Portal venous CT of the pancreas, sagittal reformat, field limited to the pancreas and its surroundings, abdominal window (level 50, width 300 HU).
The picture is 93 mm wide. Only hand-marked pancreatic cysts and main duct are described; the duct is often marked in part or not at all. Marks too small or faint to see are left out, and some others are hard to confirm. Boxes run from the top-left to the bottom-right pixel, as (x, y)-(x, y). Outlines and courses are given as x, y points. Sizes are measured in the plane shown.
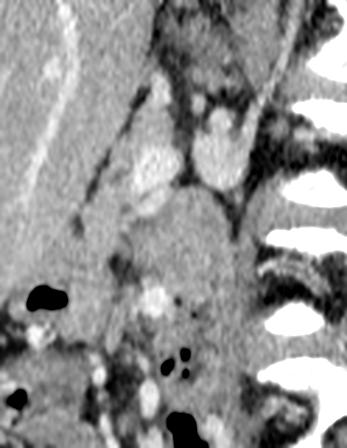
Description: This plane does not pass through a cyst. The main duct is cut in two separate segments on this plane, about 3 mm wide. Position of the first duct segment: (118, 177). Position of the second duct segment: (124, 208).
Conclusion: Main pancreatic duct up to about 3 mm in this view.